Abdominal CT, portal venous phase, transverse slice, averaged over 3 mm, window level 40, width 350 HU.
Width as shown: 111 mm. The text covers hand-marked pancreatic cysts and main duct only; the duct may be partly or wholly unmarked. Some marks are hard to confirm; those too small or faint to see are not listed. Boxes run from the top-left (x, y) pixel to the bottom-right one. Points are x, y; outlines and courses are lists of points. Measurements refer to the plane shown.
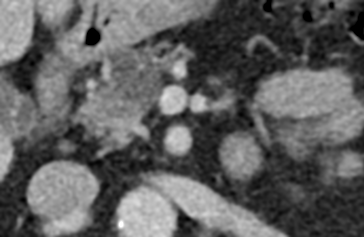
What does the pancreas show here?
There is a pancreatic cystic lesion, measuring about 20 x 15 mm on this slice. Its attenuation is about 10 HU. Cyst at (109, 51) to (162, 108).